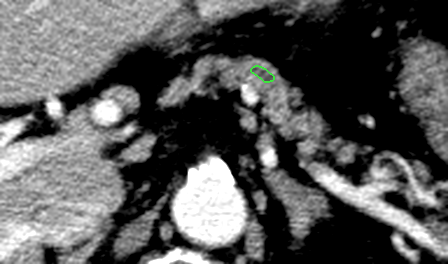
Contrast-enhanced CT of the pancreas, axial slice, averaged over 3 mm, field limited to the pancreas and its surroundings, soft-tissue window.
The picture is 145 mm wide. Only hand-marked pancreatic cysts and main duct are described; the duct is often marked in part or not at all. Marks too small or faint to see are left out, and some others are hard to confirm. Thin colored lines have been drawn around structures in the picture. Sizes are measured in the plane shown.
On this image: The structure outlined in green is the main pancreatic duct. The main pancreatic duct is cut across, about 3 mm in caliber.
IMPRESSION: Main duct up to about 3 mm wide where seen.